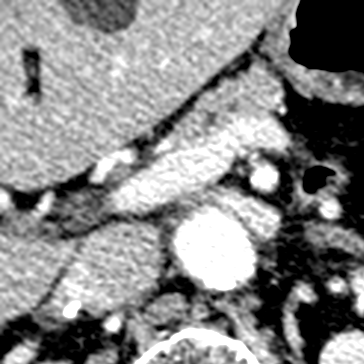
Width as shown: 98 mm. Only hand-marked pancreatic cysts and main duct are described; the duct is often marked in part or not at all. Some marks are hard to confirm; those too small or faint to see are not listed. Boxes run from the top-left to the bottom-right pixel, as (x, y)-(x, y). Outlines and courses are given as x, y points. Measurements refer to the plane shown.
Contrast-enhanced CT of the pancreas, transverse slice, field of view limited to the pancreatic region, soft-tissue window.
FINDINGS: A cystic lesion is seen in the pancreas; it measures about 4 mm here. Position of the cyst: (213, 119).
Conclusion: Pancreatic cystic lesion.